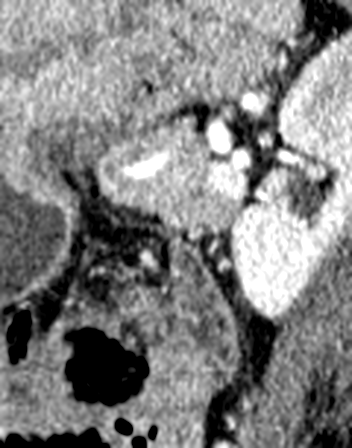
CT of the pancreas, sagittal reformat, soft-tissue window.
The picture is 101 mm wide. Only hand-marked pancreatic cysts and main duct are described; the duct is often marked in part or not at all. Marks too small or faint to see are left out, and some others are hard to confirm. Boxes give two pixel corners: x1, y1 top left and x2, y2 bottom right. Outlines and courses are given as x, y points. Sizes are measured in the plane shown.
On this image: No pancreatic cyst is seen on this plane. The main pancreatic duct is cut across, about 3 mm in caliber. Main duct at (196, 195).
Impression: Main pancreatic duct up to about 3 mm in this view.